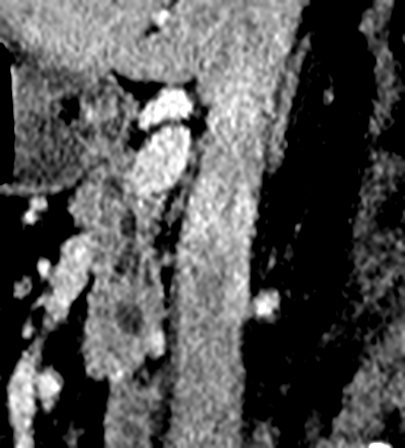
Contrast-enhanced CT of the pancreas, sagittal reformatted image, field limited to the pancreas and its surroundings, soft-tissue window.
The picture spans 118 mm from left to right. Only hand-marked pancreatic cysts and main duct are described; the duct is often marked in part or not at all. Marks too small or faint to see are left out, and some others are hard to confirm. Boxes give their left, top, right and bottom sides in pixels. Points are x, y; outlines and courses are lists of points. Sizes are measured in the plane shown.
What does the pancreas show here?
This plane shows two cystic lesions in the pancreas. They are listed from left to right, the upper first where one lies above another. The first is about 9 by 6 mm. The second measures about 10 by 7 mm. The distance from the first to the main pancreatic duct is about 3 mm. The attenuation of the second is about 5 HU. The main pancreatic duct meets this plane in two places, about 5 mm wide. The edge of the first cyst runs through (129, 254) (134, 255) (138, 259) (142, 265) (141, 269) (131, 274) (114, 271) (113, 264). The edge of the second cyst runs through (120, 305) (130, 305) (138, 309) (143, 321) (142, 328) (138, 333) (125, 334) (121, 330) (120, 324) (115, 316) (115, 312). Position of the first duct segment: (112, 184). Second duct segment at (128, 230).